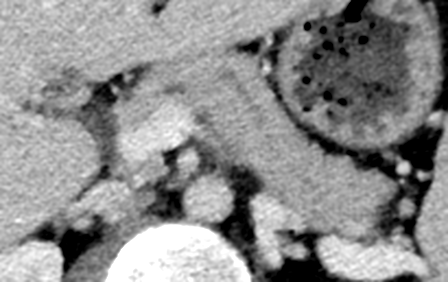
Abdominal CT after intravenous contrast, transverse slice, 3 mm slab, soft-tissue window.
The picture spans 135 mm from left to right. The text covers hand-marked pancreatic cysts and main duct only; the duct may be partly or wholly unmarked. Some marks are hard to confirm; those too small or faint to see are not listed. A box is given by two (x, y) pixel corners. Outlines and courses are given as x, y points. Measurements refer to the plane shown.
No pancreatic cyst is seen on this slice. The main pancreatic duct meets this plane in five places, about 3 mm in diameter. First duct segment: (176, 88). Course of the second duct segment: (228, 75) (246, 97). Third duct segment at (254, 108). Position of the fourth duct segment: (261, 119). Fifth duct segment at (308, 181).